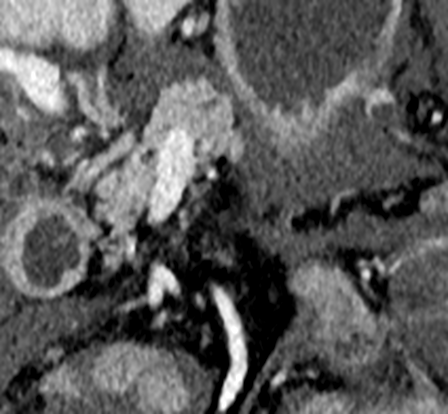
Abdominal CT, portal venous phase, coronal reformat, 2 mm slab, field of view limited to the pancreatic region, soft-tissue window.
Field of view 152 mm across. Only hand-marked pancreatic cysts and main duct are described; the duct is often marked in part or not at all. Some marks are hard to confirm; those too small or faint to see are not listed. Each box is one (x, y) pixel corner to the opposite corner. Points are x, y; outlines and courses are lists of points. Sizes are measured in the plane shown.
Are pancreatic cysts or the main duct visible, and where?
This plane does not pass through a cyst. The main pancreatic duct meets this plane in two places, about 4 mm in diameter. Position of the first duct segment: (149, 154). Second duct segment: (210, 104).